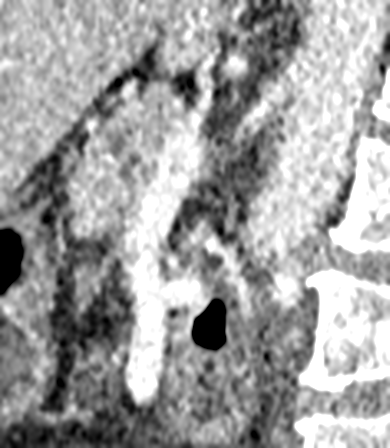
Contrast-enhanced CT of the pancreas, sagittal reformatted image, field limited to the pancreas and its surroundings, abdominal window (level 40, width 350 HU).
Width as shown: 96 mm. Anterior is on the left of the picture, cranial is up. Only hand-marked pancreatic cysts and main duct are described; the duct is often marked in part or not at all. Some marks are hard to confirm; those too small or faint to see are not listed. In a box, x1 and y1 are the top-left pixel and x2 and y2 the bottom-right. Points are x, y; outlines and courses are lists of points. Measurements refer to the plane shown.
No pancreatic cyst is seen on this plane. The main duct crosses this plane, about 3 mm wide. Main duct at (120, 142).